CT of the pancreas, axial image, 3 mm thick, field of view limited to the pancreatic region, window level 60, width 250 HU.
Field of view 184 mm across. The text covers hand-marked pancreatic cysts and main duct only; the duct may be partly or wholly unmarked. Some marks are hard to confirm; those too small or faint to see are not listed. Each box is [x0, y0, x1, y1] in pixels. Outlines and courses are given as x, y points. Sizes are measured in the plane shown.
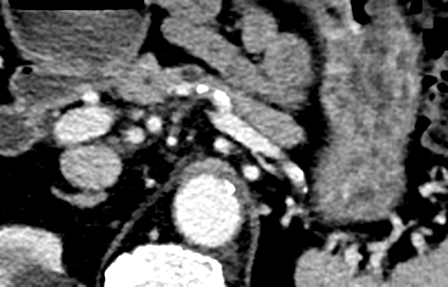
Findings: A cystic lesion is seen in the pancreas; it measures about 8 x 6 mm here. The main duct crosses this plane, about 3 mm in diameter. Cyst: [180, 69, 197, 81]. Main duct: (147, 81).
Impression: Cystic lesion in the pancreas. Main duct up to about 3 mm wide where seen.